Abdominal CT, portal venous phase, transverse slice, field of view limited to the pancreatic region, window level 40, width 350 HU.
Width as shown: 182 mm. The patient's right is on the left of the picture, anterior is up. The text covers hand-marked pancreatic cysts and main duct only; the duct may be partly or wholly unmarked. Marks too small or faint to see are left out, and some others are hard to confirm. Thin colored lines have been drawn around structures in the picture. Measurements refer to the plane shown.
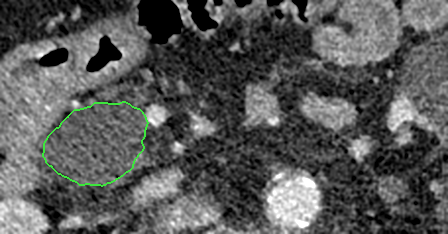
The structure outlined in green is a cystic lesion of the pancreas. There is a pancreatic cystic lesion, measuring about 44 x 32 mm on this slice. It measures about 0 HU.